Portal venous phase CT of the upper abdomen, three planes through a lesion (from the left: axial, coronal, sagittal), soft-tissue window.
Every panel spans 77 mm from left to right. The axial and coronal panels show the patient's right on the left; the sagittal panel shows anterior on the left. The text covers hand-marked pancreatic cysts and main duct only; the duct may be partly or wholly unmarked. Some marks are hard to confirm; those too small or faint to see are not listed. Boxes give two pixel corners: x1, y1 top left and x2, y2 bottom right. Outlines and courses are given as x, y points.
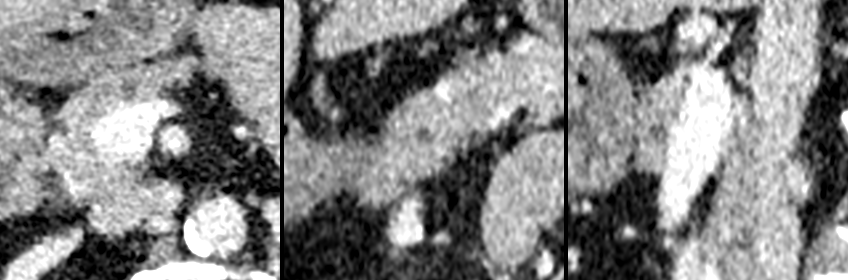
The three planes cross in a pancreatic cyst. On these planes it measures about 6 mm transverse, 7 mm anteroposterior and 6 mm craniocaudal. Position of the cyst on the axial panel: x1=118 y1=77 x2=140 y2=100. Cyst on the coronal panel at x1=416 y1=127 x2=437 y2=148. Position of the cyst on the sagittal panel: x1=644 y1=123 x2=667 y2=144.